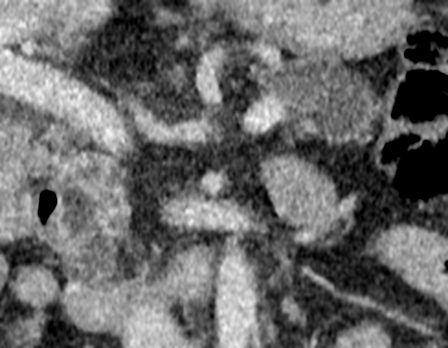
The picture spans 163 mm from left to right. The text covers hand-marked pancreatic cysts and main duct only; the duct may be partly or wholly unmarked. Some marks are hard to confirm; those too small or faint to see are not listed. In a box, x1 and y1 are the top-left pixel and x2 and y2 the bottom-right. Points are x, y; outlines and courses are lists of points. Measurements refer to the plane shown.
CT of the pancreas, coronal reformat, 2 mm slab, field limited to the pancreas and its surroundings, soft-tissue window.
Description: Two pancreatic cystic lesions are seen on this plane. From left to right on the picture: The first is about 35 by 13 mm. The second is about 4.5 x 2.9 cm. The attenuation of the first is about 5 HU; the surrounding tissue measures about 60 HU. The attenuation of the second is about 15 HU. Outline of the first cyst: 74,186 96,205 94,217 107,247 102,258 110,264 107,270 98,271 87,279 87,269 79,258 88,253 85,241 90,240 95,231 86,229 73,236 61,220 65,209 62,203 64,193. The edge of the second cyst runs through 323,56 365,77 371,91 363,97 367,108 362,119 353,130 336,138 321,133 310,120 302,121 298,124 300,129 295,130 285,103 276,97 254,64 261,59 267,72 272,74 287,64 305,63.
Summary: Two pancreatic cysts in this view.